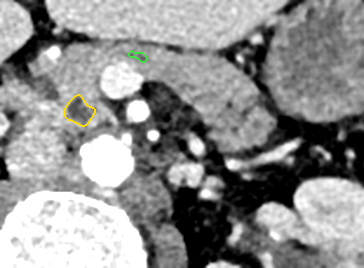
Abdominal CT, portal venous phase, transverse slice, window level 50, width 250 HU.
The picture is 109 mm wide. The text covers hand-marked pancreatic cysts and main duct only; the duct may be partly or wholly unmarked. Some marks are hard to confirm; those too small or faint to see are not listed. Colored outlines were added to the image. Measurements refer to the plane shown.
The yellow outline marks a pancreatic cyst. The green outline marks the main pancreatic duct. A cyst is seen in the pancreas; it measures about 9 mm here. It measures about 20 HU. The main pancreatic duct runs in this plane for about 6 mm, about 2 mm in caliber.